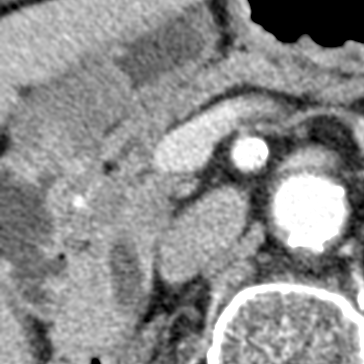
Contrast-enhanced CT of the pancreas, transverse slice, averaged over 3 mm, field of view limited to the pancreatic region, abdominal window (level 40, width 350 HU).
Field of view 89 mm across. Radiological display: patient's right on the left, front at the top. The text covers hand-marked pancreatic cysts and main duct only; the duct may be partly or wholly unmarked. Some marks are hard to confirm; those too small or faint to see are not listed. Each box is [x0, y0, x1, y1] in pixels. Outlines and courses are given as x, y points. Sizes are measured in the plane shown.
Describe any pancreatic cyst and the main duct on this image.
The main duct crosses this plane, about 4 mm in diameter. Main duct: (128, 146).